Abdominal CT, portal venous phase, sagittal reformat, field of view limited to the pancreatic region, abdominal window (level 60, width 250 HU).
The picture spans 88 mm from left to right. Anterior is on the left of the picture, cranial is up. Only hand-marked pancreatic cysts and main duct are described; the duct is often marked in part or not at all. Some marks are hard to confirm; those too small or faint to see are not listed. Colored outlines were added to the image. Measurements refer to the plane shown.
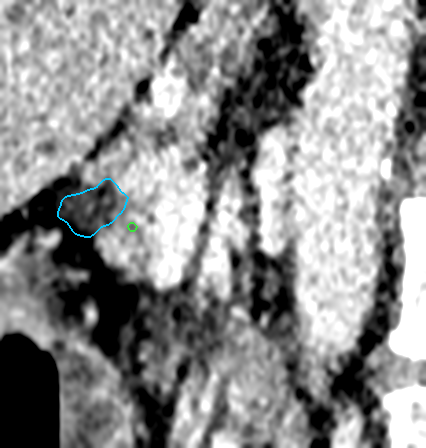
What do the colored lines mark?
The blue outline marks a pancreatic cyst. There is a pancreatic cystic lesion, measuring about 14 by 9 mm on this plane. Its attenuation is about -5 HU.